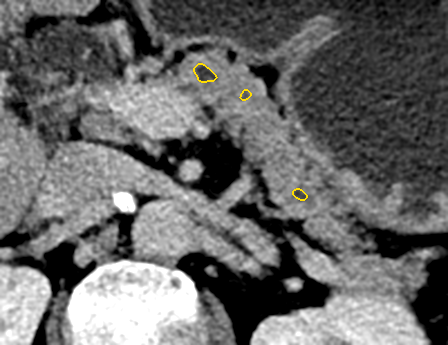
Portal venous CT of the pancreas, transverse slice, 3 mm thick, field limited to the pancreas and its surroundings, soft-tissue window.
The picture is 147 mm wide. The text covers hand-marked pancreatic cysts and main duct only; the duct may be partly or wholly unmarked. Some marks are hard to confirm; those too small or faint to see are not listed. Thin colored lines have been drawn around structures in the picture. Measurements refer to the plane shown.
On this image: The yellow outline marks the main pancreatic duct. This slice does not pass through a cyst. The main duct is cut in three separate segments on this slice, about 4 mm in caliber.
Summary: Main duct up to about 4 mm wide where seen.